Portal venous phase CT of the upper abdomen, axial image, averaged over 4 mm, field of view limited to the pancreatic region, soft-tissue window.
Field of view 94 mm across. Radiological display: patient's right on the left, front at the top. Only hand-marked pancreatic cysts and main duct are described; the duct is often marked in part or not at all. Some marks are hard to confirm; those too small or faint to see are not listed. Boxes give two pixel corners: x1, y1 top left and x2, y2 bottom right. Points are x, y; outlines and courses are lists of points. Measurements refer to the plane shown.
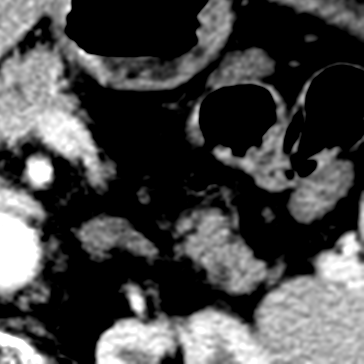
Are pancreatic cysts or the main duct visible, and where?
This slice shows a cyst in the pancreas, about 5 mm. Cyst at x1=215 y1=263 x2=228 y2=281.